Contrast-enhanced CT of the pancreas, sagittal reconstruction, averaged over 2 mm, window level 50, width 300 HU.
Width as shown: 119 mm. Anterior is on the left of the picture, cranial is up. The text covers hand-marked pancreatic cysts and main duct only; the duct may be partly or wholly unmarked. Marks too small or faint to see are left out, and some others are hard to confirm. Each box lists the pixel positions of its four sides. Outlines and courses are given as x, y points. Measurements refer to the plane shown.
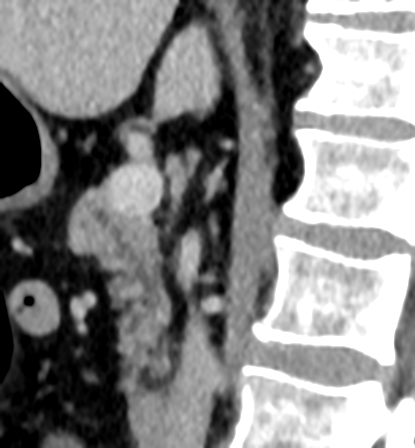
FINDINGS: The main pancreatic duct runs in this plane for about 15 mm, about 3 mm in diameter. The main duct runs through (98, 214) (123, 246).
Summary: Main pancreatic duct up to about 3 mm in this view.